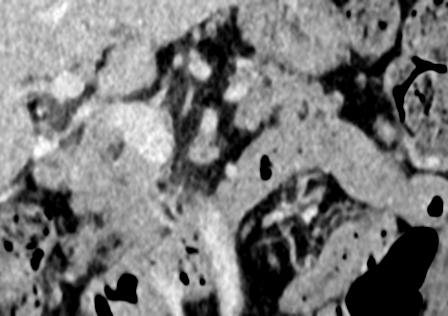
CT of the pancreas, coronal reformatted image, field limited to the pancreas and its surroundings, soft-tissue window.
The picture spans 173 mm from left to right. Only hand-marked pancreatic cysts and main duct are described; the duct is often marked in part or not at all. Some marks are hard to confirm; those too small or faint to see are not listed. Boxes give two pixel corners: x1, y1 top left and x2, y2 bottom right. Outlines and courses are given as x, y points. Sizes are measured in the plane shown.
- Cysts: There are two pancreatic cysts in view. They are listed from left to right, the upper first where one lies above another. The first measures about 7 by 5 mm. The second measures about 4 mm.
- Position: First cyst at x1=109 y1=142 x2=122 y2=158. Second cyst at (121, 181).
- Impression: Two pancreatic cysts in this view.